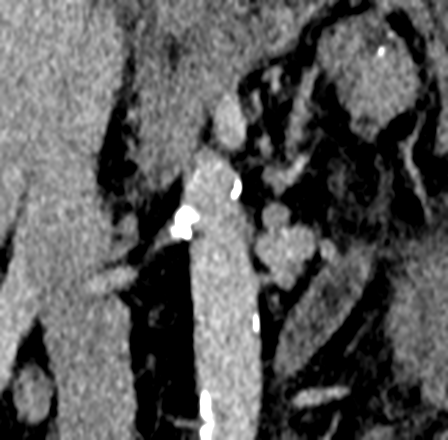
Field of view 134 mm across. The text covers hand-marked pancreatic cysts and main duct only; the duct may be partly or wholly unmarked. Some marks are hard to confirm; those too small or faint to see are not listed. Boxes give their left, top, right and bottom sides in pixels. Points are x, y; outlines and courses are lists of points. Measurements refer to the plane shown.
CT of the pancreas, coronal reformatted image, window level 70, width 220 HU.
FINDINGS: A cyst is seen in the pancreas; it measures about 10 x 6 mm here. Outline of the cyst: (377, 33) (382, 33) (389, 39) (395, 41) (398, 44) (399, 49) (392, 53) (381, 50) (371, 52) (368, 49) (367, 41).
Impression: Pancreatic cyst.